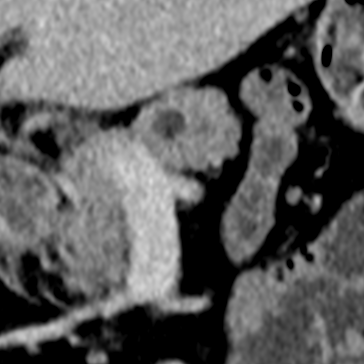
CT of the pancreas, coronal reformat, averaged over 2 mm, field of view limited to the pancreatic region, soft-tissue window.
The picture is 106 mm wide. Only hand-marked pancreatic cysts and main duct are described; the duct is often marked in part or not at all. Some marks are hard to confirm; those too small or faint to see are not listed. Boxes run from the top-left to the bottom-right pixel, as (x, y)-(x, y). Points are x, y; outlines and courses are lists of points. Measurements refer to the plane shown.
Pancreatic cyst, about 10 by 9 mm in this plane. Its attenuation is about 5 HU. The main duct crosses this plane, about 2 mm in diameter. Position of the cyst: (153, 109)-(184, 140). Main duct: (203, 130).